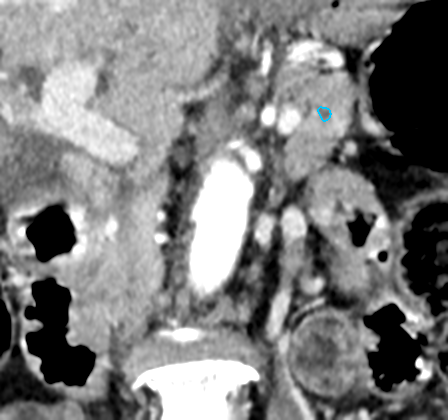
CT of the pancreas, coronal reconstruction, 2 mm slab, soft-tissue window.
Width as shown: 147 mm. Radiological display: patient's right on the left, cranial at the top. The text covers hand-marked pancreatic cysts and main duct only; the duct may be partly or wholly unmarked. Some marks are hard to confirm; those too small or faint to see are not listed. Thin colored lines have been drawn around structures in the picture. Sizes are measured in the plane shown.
Description: The blue outline marks the main pancreatic duct. The main duct crosses this plane, about 3 mm wide.
IMPRESSION: Main pancreatic duct up to about 3 mm in this view.